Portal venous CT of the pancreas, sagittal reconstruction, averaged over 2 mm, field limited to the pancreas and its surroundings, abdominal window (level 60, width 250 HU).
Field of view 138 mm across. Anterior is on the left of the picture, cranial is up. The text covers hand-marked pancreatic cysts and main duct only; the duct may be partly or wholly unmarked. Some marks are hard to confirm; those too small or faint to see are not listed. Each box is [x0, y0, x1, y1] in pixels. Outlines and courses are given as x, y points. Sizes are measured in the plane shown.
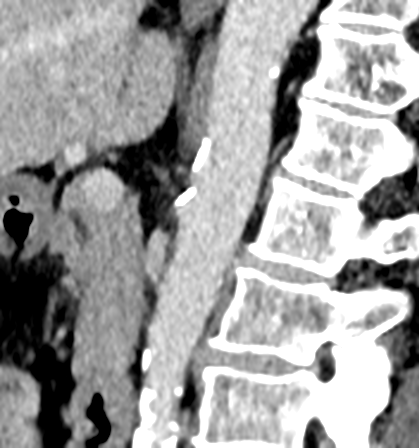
On this image: No pancreatic cyst is seen on this plane. The main duct crosses this plane, about 4 mm wide. Main duct: (81, 229).
Summary: Main duct up to about 4 mm wide where seen.